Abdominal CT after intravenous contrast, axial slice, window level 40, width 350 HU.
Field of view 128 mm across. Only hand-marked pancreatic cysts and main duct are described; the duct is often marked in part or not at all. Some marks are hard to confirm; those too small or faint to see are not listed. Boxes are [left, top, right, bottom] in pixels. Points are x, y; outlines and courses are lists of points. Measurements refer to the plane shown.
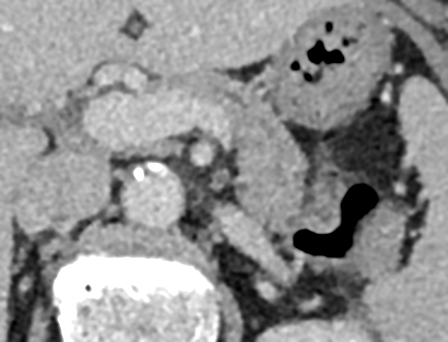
The main duct is cut in two separate segments on this slice, about 2 mm in caliber. Course of the first duct segment: 218,89 242,104. Position of the second duct segment: (262, 122).